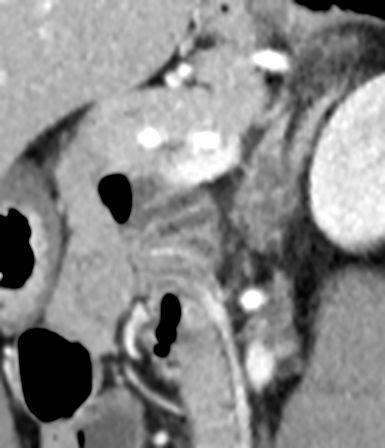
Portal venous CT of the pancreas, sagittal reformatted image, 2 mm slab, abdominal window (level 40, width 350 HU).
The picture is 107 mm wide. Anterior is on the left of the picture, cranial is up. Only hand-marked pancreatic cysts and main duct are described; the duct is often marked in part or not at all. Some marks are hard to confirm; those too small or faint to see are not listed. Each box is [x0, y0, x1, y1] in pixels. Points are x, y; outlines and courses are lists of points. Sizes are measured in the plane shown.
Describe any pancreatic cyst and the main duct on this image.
No pancreatic cyst is seen on this plane. The main pancreatic duct is cut across, about 2 mm in caliber. Main duct at (131, 112).